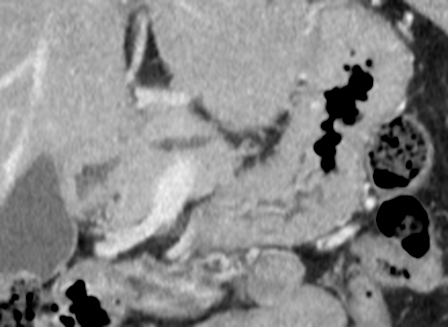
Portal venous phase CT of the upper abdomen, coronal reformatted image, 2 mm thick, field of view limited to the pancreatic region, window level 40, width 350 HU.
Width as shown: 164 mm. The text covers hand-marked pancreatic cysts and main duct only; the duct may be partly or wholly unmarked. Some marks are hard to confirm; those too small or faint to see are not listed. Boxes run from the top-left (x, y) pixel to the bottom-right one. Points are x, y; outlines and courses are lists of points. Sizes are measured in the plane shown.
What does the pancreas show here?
No pancreatic cyst is seen on this plane. The main duct can be followed for about 25 mm on this plane, about 5 mm in diameter. Course of the main duct: 154,145 176,143 207,139.